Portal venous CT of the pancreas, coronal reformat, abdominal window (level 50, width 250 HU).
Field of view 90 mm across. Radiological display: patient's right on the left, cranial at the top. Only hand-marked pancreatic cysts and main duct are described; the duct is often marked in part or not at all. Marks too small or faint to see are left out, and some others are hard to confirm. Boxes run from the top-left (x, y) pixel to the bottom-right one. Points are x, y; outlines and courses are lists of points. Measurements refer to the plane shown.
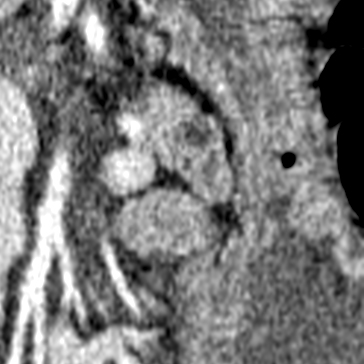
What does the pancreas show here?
A cystic lesion is seen in the pancreas; it measures about 9 by 8 mm here. Its attenuation is about 5 HU; the surrounding tissue measures about 75 HU. Position of the cyst: (181, 118) to (212, 149).